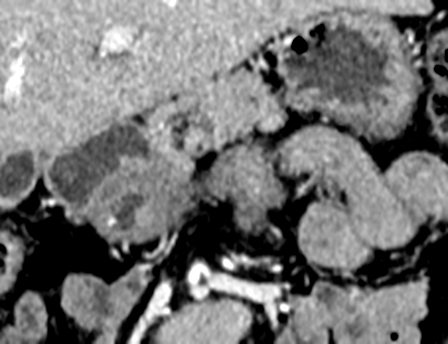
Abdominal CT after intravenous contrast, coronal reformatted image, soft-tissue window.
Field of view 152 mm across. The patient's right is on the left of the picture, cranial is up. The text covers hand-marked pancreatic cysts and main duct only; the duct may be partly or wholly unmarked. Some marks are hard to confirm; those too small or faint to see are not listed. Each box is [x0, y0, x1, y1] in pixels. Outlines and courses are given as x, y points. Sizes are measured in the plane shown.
This plane does not pass through a cyst. The main duct is cut in two separate segments on this plane, about 3 mm wide. First duct segment at (174, 118). Position of the second duct segment: (250, 99).